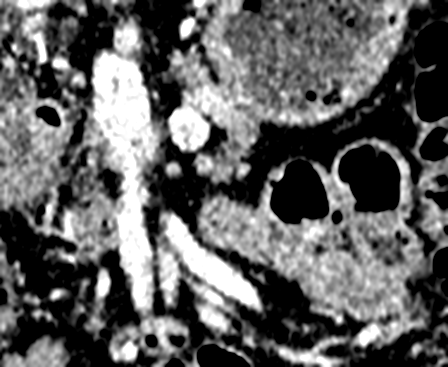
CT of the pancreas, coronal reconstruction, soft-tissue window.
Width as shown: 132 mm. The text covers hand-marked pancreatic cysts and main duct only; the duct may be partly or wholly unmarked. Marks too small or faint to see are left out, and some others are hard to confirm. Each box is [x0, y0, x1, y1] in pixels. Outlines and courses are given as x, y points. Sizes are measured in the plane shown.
- Cysts: There is a pancreatic cyst, measuring about 9 by 7 mm on this plane.
- Measurements: It measures about 15 HU.
- Position: The edge of the cyst runs through 81,168 90,170 94,175 97,189 92,196 81,194 73,185 74,175.
- Impression: Pancreatic cyst.